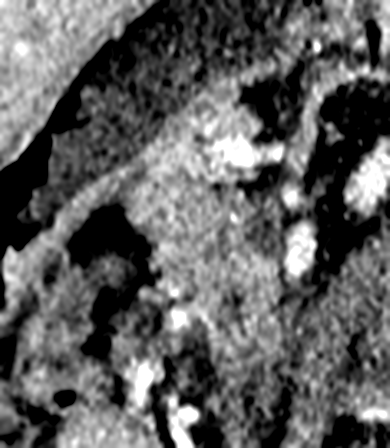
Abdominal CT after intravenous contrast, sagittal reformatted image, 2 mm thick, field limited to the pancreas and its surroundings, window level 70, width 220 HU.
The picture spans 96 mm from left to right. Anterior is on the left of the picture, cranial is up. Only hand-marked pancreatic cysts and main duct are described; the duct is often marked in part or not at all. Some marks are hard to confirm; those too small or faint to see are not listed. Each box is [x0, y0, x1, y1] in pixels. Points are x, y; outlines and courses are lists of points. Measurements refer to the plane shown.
Findings: No pancreatic cyst is seen on this plane. The main duct crosses this plane, about 3 mm wide. Main duct at (199, 141).
IMPRESSION: Main pancreatic duct up to about 3 mm in this view.